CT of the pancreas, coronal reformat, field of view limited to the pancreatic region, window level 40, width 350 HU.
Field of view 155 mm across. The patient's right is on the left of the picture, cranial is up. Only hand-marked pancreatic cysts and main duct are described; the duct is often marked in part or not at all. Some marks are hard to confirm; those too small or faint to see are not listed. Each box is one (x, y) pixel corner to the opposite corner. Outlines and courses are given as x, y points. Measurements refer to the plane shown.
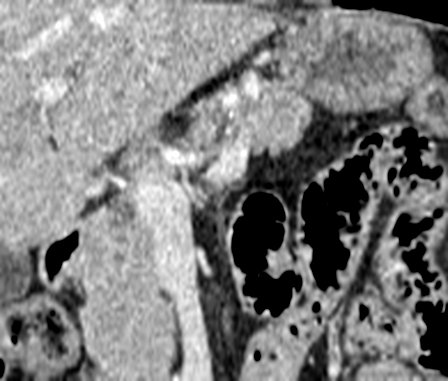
{"cysts": "Pancreatic cystic lesion, about 11 x 5 mm in this plane.", "position": "Outline of the cyst: 110,198 114,198 121,203 127,203 133,209 133,216 130,218 124,218 117,212 108,210 106,202.", "impression": "Pancreatic cystic lesion."}